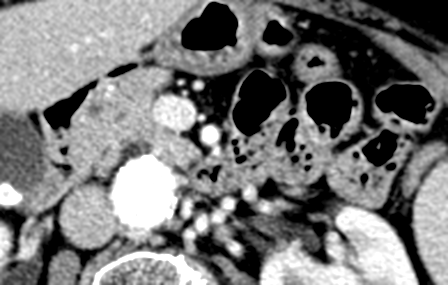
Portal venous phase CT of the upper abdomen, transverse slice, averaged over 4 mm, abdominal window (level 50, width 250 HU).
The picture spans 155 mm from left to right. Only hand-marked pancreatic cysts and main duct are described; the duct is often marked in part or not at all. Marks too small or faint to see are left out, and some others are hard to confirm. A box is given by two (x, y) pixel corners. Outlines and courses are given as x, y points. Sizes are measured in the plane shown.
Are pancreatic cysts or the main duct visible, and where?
Two pancreatic cystic lesions are seen on this slice. They are listed from left to right on the picture. The first measures about 5 mm. The second measures about 11 x 6 mm. First cyst at (94, 109). Position of the second cyst: (121, 141)-(150, 157).